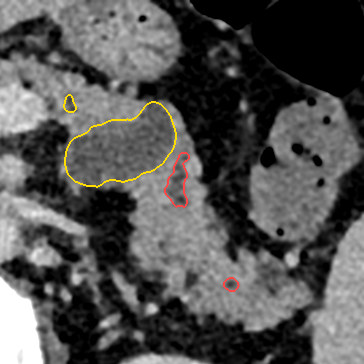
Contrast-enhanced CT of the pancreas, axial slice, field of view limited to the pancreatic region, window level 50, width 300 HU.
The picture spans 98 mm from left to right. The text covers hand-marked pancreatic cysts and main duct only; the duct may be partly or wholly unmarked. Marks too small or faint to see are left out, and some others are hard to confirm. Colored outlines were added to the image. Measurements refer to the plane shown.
Description: The yellow outlines mark pancreatic cysts. The red outline marks the main pancreatic duct. Two pancreatic cystic lesions are seen on this slice. They are listed from left to right on the picture. The first measures about 4 mm. The second is about 32 by 17 mm. The attenuation of the second is about 10 HU. The main pancreatic duct meets this plane in two places, about 4 mm wide.
Impression: Two pancreatic cysts in this view. Main duct up to about 4 mm wide where seen.